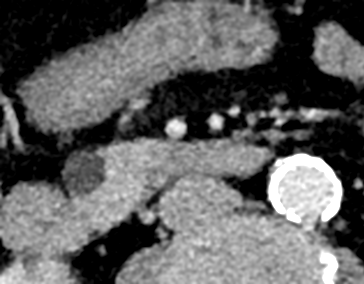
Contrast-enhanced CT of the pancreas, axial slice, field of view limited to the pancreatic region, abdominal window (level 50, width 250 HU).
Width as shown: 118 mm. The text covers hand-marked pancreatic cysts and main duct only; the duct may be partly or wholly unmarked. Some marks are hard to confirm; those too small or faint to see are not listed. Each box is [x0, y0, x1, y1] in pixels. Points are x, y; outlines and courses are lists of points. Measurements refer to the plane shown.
FINDINGS: A cyst is seen in the pancreas; it measures about 1.5 x 1.4 cm here. Its attenuation is about 10 HU. Cyst at [62, 150, 105, 195].
Summary: Cyst in the pancreas.